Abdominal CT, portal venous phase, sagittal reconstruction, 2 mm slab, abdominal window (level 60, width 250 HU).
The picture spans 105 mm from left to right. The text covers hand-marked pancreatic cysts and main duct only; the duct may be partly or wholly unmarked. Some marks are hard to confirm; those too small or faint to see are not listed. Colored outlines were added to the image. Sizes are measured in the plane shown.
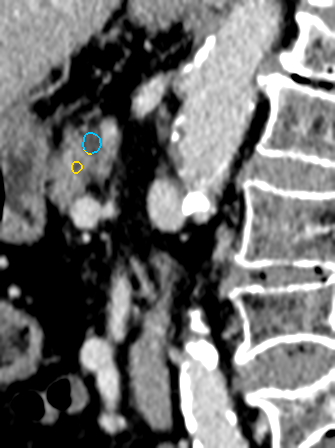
Description: The blue outline marks a pancreatic cyst. The yellow outline marks the main pancreatic duct. Pancreatic cystic lesion, about 6 x 5 mm in this plane. The main pancreatic duct is cut across, about 2 mm wide.
Impression: Cystic lesion in the pancreas. Main duct up to about 2 mm wide where seen.